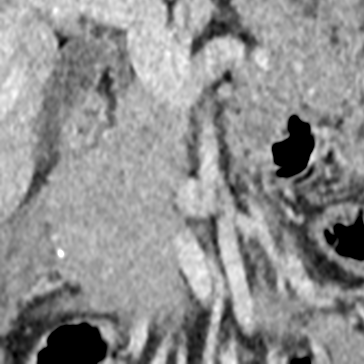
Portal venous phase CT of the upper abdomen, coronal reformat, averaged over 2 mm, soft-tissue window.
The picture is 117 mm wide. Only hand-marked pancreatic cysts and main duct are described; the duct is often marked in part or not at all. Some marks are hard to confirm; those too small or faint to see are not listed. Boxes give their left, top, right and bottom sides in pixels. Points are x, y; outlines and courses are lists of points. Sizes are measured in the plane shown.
A cystic lesion is seen in the pancreas; it measures about 4 mm here. Cyst at (144, 130).